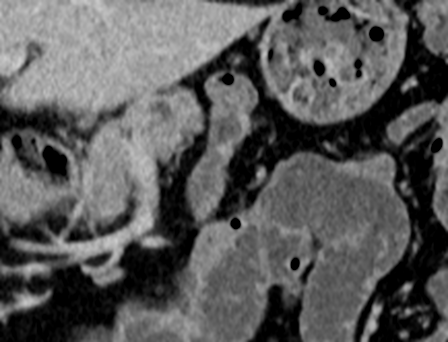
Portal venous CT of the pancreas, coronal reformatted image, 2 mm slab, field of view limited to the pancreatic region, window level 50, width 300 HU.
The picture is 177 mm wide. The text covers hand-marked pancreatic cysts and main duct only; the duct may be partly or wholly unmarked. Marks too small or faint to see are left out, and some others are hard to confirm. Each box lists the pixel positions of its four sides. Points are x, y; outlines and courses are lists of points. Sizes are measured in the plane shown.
Pancreatic cystic lesion, about 9 by 7 mm in this plane. Cyst: left=150, top=102, right=171, bottom=120.